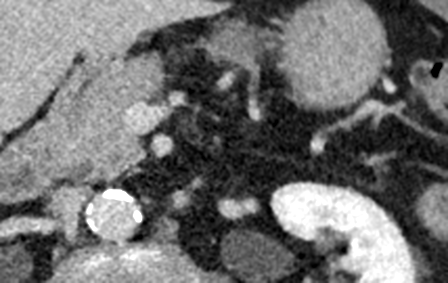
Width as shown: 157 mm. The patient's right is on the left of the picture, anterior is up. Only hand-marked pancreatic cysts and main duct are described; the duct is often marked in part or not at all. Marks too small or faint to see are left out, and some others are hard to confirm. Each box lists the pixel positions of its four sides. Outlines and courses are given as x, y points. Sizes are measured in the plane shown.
Portal venous CT of the pancreas, axial slice, averaged over 3 mm, field limited to the pancreas and its surroundings, window level 40, width 350 HU.
This slice does not pass through a cyst. The main duct crosses this plane, about 4 mm in caliber. Main duct: (115, 158).